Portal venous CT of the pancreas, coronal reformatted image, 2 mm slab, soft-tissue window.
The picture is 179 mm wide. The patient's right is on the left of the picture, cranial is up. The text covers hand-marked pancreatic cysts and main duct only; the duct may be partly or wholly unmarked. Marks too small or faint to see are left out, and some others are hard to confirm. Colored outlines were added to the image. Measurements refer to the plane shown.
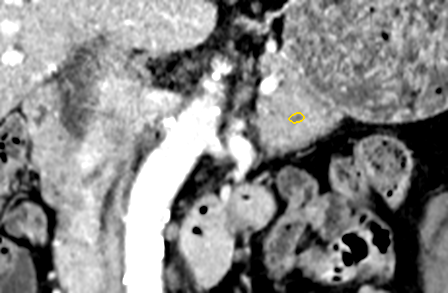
The yellow outline marks the main pancreatic duct. The main duct crosses this plane, about 3 mm wide.